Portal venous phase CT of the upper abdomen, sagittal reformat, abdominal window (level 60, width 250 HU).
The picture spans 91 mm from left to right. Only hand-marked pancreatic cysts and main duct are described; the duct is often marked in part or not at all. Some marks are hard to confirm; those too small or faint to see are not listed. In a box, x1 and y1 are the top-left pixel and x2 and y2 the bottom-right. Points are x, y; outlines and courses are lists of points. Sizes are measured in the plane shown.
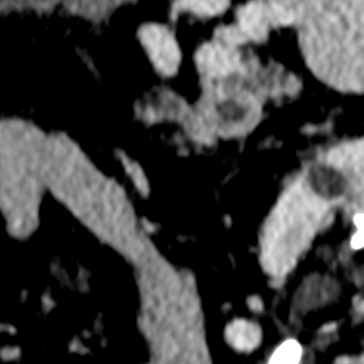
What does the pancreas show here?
This plane shows a cystic lesion in the pancreas, about 7 x 5 mm. Cyst: x1=216 y1=107 x2=244 y2=125.